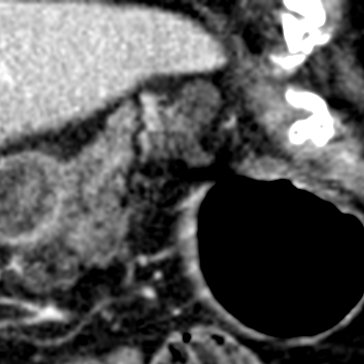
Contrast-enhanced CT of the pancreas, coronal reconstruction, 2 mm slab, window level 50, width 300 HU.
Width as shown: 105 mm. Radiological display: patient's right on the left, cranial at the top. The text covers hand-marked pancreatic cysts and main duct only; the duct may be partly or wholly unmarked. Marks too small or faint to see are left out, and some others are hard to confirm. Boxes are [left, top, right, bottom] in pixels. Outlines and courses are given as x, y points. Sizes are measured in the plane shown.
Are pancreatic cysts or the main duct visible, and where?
A cystic lesion is seen in the pancreas; it measures about 13 x 11 mm here. Its attenuation is about 0 HU. The edge of the cyst runs through 198,80 212,87 218,101 218,106 208,118 188,122 187,119 177,111 177,107 182,101 184,88.